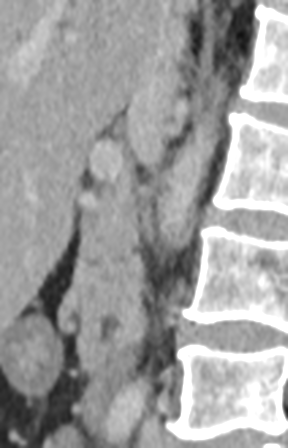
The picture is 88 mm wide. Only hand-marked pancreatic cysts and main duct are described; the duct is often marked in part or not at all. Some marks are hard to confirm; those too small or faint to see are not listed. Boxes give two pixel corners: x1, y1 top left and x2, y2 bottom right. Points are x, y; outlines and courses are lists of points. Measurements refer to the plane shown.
Portal venous phase CT of the upper abdomen, sagittal reformat, 2 mm slab, field limited to the pancreas and its surroundings, window level 40, width 350 HU.
A cyst is seen in the pancreas; it measures about 9 by 6 mm here. Cyst: x1=100 y1=312 x2=118 y2=340.